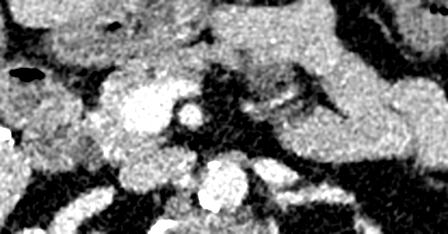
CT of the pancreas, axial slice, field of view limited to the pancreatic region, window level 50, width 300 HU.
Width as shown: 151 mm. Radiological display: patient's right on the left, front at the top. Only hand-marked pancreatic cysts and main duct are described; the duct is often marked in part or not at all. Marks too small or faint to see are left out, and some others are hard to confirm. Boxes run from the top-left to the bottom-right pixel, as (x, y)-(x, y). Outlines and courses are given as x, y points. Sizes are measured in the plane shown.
- Cysts: Pancreatic cyst, about 5 mm in this plane.
- Position: Cyst: (151, 72).
- Impression: Pancreatic cyst.